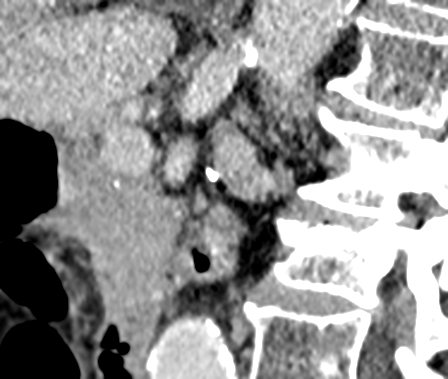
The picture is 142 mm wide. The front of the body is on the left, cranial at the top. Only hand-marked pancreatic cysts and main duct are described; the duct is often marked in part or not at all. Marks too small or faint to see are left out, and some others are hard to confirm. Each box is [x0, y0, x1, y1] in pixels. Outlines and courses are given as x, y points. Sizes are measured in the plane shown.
Contrast-enhanced CT of the pancreas, sagittal reformatted image, 2 mm slab, soft-tissue window.
On this image: This plane does not pass through a cyst. The main pancreatic duct is cut across, about 3 mm wide. Main duct: (96, 138).
IMPRESSION: Main duct up to about 3 mm wide where seen.